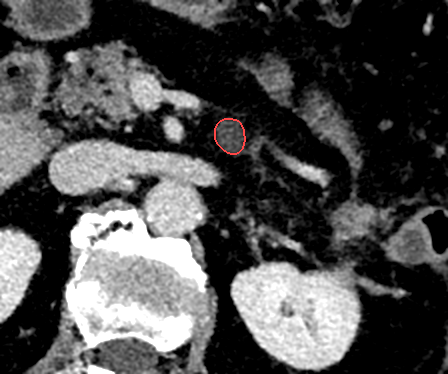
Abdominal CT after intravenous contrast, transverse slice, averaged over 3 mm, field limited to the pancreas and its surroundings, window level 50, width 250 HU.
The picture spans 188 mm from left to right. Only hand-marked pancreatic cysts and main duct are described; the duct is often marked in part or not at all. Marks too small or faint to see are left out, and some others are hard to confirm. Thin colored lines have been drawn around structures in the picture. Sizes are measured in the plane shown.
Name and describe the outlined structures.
The red outline marks a pancreatic cyst. Pancreatic cystic lesion, about 1.5 x 1.2 cm in this plane. It measures about 5 HU.